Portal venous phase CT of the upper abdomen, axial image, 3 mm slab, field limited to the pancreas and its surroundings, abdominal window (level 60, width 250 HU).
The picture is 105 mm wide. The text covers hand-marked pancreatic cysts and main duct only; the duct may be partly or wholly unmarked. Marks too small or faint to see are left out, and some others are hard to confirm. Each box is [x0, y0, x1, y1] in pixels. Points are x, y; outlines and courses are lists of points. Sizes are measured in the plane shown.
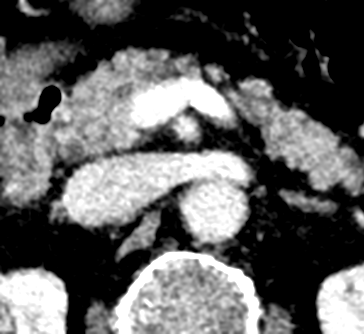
Pancreatic cystic lesion, about 7 by 4 mm in this plane. The main duct crosses this plane, about 3 mm in caliber. Cyst at [158, 66, 180, 78]. Position of the main duct: (123, 89).